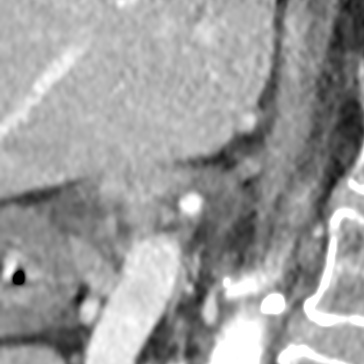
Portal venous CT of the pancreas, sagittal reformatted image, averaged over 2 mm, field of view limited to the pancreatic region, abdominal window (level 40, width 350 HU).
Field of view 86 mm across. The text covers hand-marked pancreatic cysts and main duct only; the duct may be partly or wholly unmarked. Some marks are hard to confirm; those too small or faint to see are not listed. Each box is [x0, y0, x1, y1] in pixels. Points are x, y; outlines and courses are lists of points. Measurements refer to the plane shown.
On this image: This plane shows a cystic lesion in the pancreas, about 23 x 13 mm. It measures about 20 HU. The main pancreatic duct is cut across, about 3 mm wide. The edge of the cyst runs through 88,187 92,187 107,206 111,207 118,203 122,207 119,213 109,214 99,229 99,233 105,241 101,251 115,253 120,258 121,264 117,270 112,268 98,249 76,237 67,224 56,221 56,204 64,191 83,190. Position of the main duct: (122, 226).
Summary: 23 mm cystic lesion in the pancreas. Main duct up to about 3 mm wide where seen.